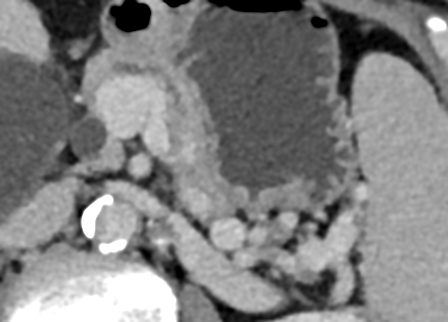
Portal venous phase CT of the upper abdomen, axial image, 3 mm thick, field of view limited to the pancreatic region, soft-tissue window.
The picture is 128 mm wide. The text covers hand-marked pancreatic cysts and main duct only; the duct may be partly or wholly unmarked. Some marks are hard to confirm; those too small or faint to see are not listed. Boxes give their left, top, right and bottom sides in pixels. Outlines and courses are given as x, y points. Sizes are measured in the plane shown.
On this image: No pancreatic cyst is seen on this slice. The main duct is cut in two separate segments on this slice, about 3 mm in caliber. The first duct segment runs through (123, 67) (155, 70). Second duct segment: (171, 88).
Conclusion: Main pancreatic duct up to about 3 mm in this view.